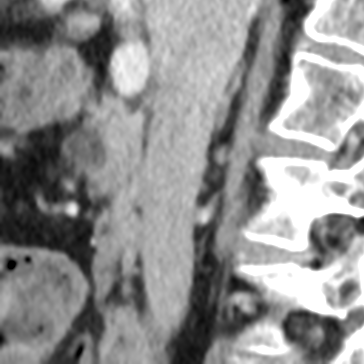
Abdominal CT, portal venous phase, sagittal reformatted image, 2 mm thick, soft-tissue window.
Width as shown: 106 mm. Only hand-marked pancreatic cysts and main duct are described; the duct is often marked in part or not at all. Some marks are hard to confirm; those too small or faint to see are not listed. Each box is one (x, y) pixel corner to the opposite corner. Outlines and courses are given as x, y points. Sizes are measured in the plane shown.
Description: There is a pancreatic cystic lesion, measuring about 1.4 x 1.2 cm on this plane. Its attenuation is about 15 HU. Position of the cyst: (60, 128) to (105, 165).
IMPRESSION: Pancreatic cystic lesion.